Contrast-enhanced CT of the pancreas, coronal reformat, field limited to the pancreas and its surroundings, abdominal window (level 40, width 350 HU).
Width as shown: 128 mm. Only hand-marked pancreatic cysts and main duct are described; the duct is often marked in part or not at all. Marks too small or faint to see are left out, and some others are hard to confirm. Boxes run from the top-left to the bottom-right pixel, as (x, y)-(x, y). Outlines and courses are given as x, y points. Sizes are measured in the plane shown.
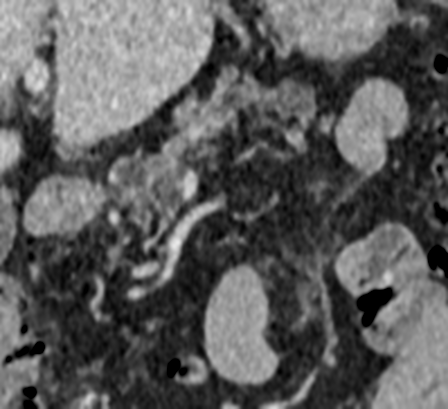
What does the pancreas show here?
This plane shows two cystic lesions in the pancreas. From left to right on the picture: The first is about 19 by 9 mm. The second measures about 7 by 6 mm. The first measures about 0 HU. Outline of the first cyst: (133, 160) (141, 160) (144, 162) (149, 179) (163, 178) (167, 180) (172, 186) (172, 192) (175, 197) (174, 200) (165, 205) (145, 205) (132, 188) (121, 186) (118, 181) (117, 170) (123, 164). Second cyst at (288, 91)-(312, 110).